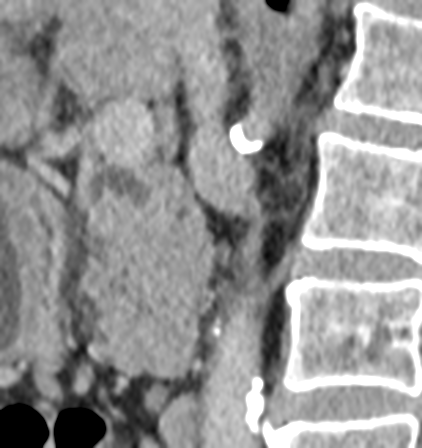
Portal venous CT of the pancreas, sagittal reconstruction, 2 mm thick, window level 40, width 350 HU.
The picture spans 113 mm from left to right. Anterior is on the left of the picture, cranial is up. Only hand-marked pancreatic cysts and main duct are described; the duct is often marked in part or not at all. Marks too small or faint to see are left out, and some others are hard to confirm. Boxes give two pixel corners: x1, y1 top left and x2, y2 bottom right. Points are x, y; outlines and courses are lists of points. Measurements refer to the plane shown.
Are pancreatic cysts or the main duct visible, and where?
No pancreatic cyst is seen on this plane. The main duct crosses this plane, about 2 mm in diameter. Main duct at (141, 306).